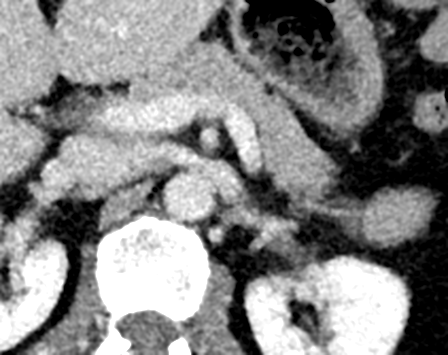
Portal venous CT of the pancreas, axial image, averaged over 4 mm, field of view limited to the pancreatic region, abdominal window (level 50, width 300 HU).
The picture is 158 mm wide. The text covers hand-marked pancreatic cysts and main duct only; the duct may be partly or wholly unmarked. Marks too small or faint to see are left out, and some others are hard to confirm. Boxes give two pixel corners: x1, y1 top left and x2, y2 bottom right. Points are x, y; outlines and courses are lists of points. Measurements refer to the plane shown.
On this image: The main duct crosses this plane, about 3 mm in caliber. Position of the main duct: (177, 85).
Impression: Main pancreatic duct up to about 3 mm in this view.